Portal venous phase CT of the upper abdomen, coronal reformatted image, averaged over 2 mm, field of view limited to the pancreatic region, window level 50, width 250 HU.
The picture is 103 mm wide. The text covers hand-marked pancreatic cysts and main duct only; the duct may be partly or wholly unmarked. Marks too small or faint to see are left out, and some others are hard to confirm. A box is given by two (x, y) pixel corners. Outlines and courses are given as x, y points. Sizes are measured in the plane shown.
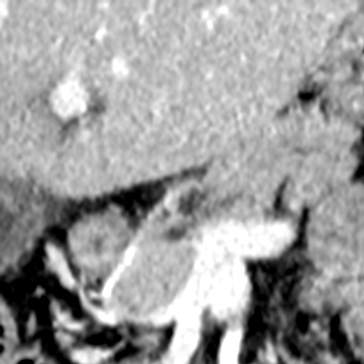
Pancreatic cystic lesion, about 9 x 6 mm in this plane. The main pancreatic duct is cut across, about 4 mm wide. The edge of the cyst runs through (192, 189) (203, 194) (205, 201) (191, 214) (183, 214) (178, 209) (177, 203). Main duct at (175, 233).